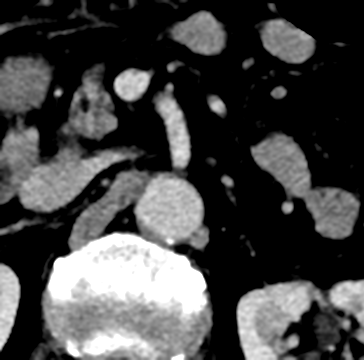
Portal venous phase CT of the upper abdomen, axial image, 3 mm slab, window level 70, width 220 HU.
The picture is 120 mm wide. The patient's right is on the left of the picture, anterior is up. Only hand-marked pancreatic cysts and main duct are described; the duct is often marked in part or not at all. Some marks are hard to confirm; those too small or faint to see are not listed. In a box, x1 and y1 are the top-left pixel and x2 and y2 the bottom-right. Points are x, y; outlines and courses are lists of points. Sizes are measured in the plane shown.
FINDINGS: Pancreatic cystic lesion, about 6 by 5 mm in this plane. Cyst at x1=76 y1=94 x2=89 y2=112.
Summary: Cystic lesion in the pancreas.